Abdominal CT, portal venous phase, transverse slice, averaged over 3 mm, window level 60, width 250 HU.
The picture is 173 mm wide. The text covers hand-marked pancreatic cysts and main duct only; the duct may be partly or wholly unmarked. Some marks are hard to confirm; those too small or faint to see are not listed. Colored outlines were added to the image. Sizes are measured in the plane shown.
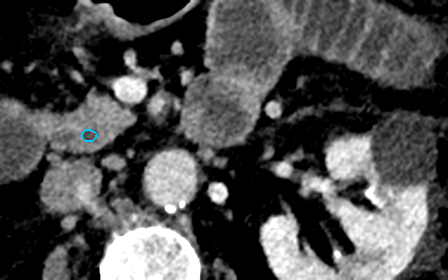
Description: The structure outlined in blue is the main pancreatic duct. This slice does not pass through a cyst. The main duct crosses this plane, about 4 mm wide.
IMPRESSION: Main duct up to about 4 mm wide where seen.